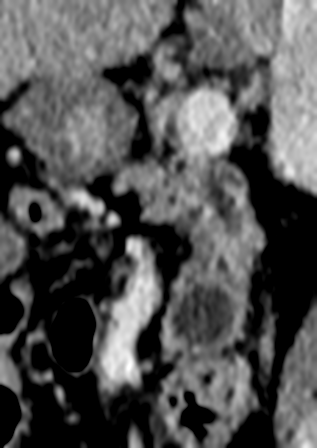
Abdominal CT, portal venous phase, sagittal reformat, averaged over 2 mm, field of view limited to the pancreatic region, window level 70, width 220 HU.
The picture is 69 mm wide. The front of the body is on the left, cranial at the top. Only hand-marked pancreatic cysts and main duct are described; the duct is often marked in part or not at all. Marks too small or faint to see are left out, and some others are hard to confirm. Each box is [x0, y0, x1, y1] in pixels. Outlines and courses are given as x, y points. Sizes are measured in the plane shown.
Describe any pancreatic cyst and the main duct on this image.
This plane shows a cystic lesion in the pancreas, about 15 x 14 mm. Its attenuation is about 10 HU. Cyst: [172, 283, 233, 348].